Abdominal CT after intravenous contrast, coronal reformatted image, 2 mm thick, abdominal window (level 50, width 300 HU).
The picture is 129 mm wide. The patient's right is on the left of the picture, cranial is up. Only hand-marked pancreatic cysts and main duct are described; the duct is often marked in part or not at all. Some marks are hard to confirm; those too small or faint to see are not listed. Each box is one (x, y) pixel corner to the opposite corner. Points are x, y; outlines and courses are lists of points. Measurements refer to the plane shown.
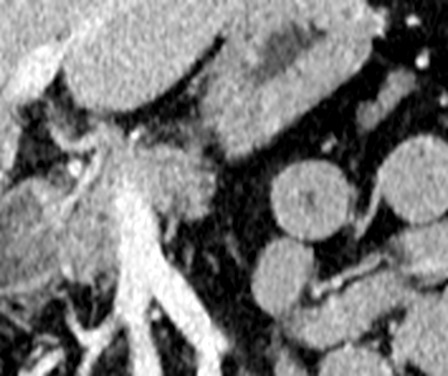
Findings: The main duct crosses this plane, about 2 mm wide. Main duct: (101, 217).
Summary: Main duct up to about 2 mm wide where seen.